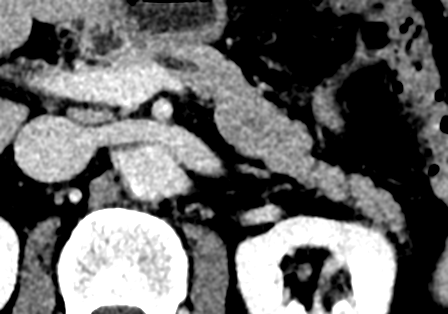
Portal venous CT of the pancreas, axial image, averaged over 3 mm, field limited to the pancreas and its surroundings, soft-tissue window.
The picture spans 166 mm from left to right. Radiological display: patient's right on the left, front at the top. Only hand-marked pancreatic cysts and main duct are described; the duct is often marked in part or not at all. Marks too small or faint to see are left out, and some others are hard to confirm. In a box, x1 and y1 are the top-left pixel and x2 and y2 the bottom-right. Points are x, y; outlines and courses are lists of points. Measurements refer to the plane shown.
{"main duct": "A 15 mm stretch of the main pancreatic duct lies in the plane, about 5 mm in caliber.", "position": "The main duct runs through 157,57 178,65 192,67.", "impression": "Main pancreatic duct up to about 5 mm in this view."}